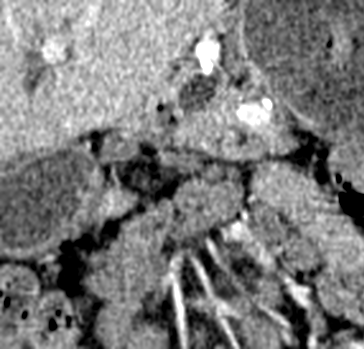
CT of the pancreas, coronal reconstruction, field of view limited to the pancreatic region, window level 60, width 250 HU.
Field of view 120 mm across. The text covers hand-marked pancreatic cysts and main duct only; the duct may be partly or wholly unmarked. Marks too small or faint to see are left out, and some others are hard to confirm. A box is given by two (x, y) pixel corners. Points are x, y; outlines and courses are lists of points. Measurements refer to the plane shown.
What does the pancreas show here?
This plane shows a cyst in the pancreas, about 16 by 10 mm. Its attenuation is about 15 HU; the surrounding tissue measures about 95 HU. The main pancreatic duct is cut across, about 3 mm wide. The edge of the cyst runs through (200, 74) (217, 76) (217, 90) (211, 99) (199, 111) (189, 115) (184, 112) (180, 105) (179, 93) (185, 84) (194, 76). Main duct at (241, 133).